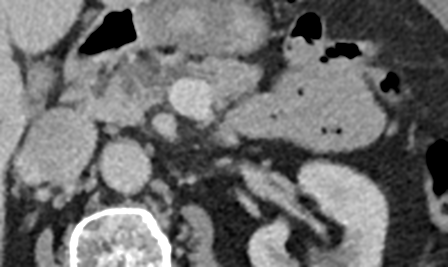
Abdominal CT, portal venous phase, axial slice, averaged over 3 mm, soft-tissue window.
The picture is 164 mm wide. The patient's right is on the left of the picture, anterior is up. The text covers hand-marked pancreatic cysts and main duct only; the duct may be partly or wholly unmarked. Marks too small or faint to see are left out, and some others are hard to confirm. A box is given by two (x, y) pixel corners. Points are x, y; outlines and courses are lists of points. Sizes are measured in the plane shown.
Pancreatic cyst, about 2.3 x 1.3 cm in this plane. Its attenuation is about 30 HU; the surrounding tissue measures about 65 HU. Cyst at (120, 57)-(181, 94).